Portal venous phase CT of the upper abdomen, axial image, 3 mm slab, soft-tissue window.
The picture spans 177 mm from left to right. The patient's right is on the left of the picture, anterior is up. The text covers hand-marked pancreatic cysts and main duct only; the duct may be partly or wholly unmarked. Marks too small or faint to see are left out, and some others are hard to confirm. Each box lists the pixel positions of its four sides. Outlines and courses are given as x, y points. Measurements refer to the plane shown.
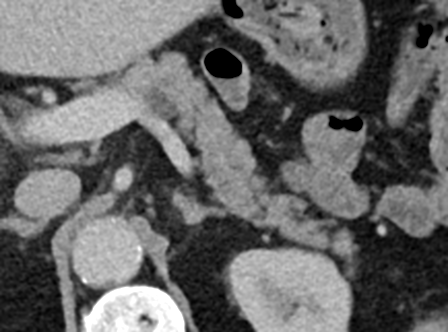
Description: This slice shows a cystic lesion in the pancreas, about 14 x 9 mm. Its attenuation is about 15 HU; the surrounding tissue measures about 70 HU. Outline of the cyst: (153, 88) (158, 88) (165, 93) (168, 96) (169, 100) (175, 104) (176, 111) (170, 117) (161, 118) (150, 109) (151, 102) (147, 95).
Summary: Cystic lesion in the pancreas.